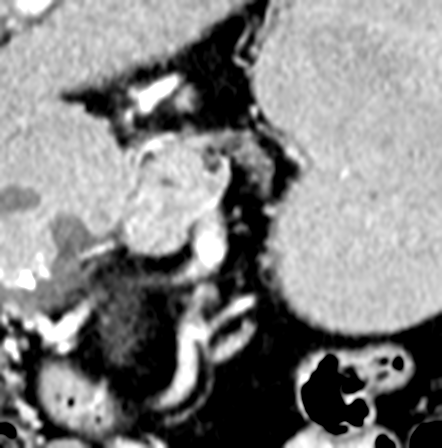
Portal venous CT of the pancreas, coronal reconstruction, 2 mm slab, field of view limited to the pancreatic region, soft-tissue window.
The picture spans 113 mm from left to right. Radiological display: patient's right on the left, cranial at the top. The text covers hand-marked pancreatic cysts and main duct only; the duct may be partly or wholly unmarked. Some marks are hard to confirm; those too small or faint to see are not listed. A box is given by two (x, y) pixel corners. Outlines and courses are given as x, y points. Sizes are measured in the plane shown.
Findings: This plane does not pass through a cyst. The main pancreatic duct is cut across, about 2 mm wide. Main duct at (167, 182).
Impression: Main pancreatic duct up to about 2 mm in this view.